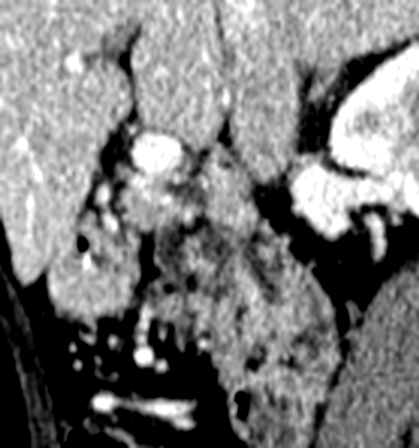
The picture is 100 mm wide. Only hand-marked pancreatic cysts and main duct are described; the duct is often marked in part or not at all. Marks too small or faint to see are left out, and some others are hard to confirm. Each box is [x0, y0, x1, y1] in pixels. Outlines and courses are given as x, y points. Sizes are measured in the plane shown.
CT of the pancreas, sagittal reconstruction, field limited to the pancreas and its surroundings, abdominal window (level 70, width 220 HU).
On this image: There are two pancreatic cystic lesions in view. From left to right on the picture: The first is about 13 x 6 mm. The second measures about 17 by 9 mm. The attenuation of the second is about 30 HU. Outline of the first cyst: 167,232 173,235 178,242 181,251 181,266 187,278 176,286 170,283 169,270 158,253 157,240. Outline of the second cyst: 222,230 233,231 245,238 252,239 273,261 273,269 262,271 225,267 218,261 208,258 205,253 206,245 214,235.
Summary: Two cystic lesions of the pancreas on this image.